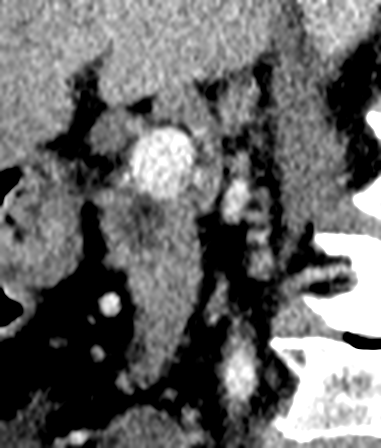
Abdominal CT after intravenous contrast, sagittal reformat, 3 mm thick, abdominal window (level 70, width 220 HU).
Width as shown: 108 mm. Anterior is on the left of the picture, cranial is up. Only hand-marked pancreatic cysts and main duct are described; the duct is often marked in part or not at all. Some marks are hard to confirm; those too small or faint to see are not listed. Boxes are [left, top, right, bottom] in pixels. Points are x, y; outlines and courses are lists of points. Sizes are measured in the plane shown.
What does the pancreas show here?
No pancreatic cyst is seen on this plane. The main pancreatic duct is cut across, about 8 mm in diameter. Position of the main duct: (143, 219).